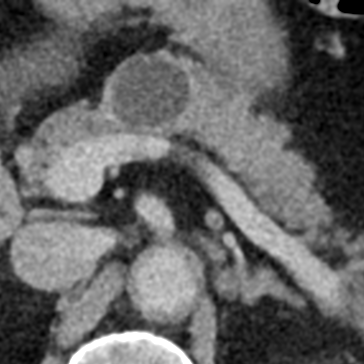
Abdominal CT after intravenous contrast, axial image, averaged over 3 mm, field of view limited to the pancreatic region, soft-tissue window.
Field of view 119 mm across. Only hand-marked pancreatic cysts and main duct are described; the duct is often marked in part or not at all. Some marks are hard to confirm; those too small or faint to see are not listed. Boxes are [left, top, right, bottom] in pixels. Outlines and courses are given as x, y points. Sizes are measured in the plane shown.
- Cysts: Pancreatic cyst, about 27 x 25 mm in this plane.
- Measurements: Its attenuation is about 5 HU.
- Position: Cyst: [112, 56, 189, 133].
- Impression: Cyst in the pancreas.